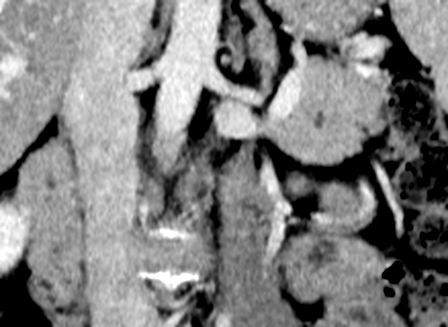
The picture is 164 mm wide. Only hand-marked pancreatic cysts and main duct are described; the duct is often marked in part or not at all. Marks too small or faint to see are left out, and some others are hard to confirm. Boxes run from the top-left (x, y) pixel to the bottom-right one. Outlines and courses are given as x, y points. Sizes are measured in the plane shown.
CT of the pancreas, coronal reconstruction, 2 mm thick, abdominal window (level 70, width 220 HU).
No pancreatic cyst is seen on this plane. The main duct crosses this plane, about 3 mm wide. Position of the main duct: (319, 119).